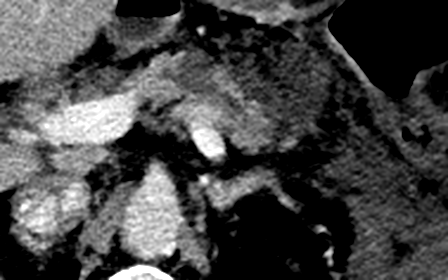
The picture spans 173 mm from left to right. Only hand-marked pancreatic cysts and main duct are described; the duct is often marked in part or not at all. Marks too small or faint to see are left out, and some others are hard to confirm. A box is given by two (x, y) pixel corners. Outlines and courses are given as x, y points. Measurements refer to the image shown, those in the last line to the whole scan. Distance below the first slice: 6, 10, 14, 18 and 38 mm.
Portal venous CT of the pancreas, series of 6 axial images, cranial to caudal, soft-tissue window.
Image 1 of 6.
There is a pancreatic cyst, measuring about 20 x 18 mm on this slice. Its attenuation is about 30 HU. It comes within 1 mm of the main duct here. The main duct is cut in three separate segments on this slice, 3 to 6 mm in caliber. Position of the cyst: (172, 47)-(215, 94). First duct segment: (165, 73). Second duct segment at (228, 98). Third duct segment: (343, 167).
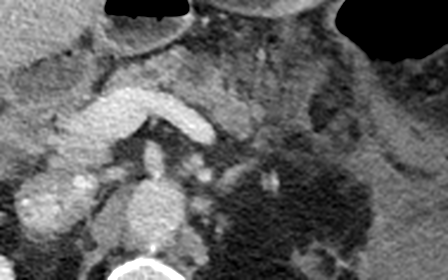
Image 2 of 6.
Pancreatic cyst, about 1.3 x 1.2 cm in this plane. The main pancreatic duct is cut across, about 3 mm in caliber. Cyst at (178, 54)-(207, 85). Main duct at (147, 74).
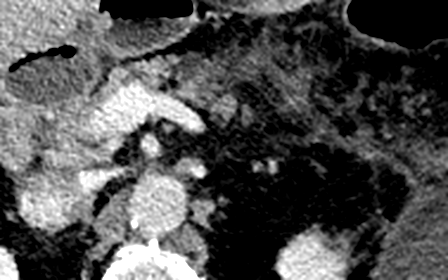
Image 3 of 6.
This slice shows a cyst in the pancreas, about 12 x 10 mm. The main duct crosses this plane, about 4 mm in diameter. Cyst: (174, 53)-(204, 79). Main duct: (133, 75).
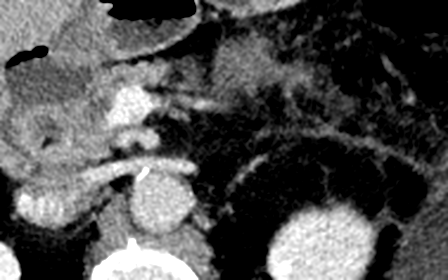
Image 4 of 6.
A cyst is seen in the pancreas; it measures about 6 x 5 mm here. The main pancreatic duct meets this plane in two places, 4 to 6 mm in caliber. Cyst: (180, 58)-(194, 71). Position of the first duct segment: (102, 106). Second duct segment at (122, 79).
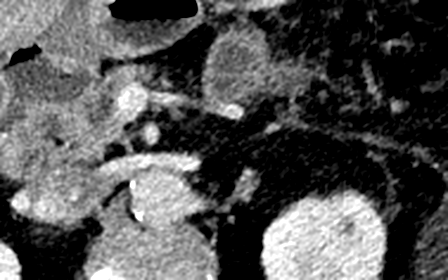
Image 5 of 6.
No pancreatic cyst is seen on this slice. The main duct crosses this plane, about 8 mm wide. Position of the main duct: (97, 115).
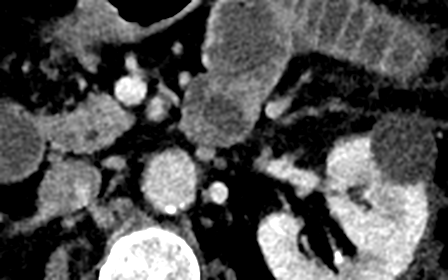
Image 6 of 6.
This slice does not pass through a cyst. The main duct crosses this plane, about 4 mm in diameter. Main duct: (91, 135).
Impression: One cyst in the pancreas, 25 mm. Main pancreatic duct up to about 8 mm.